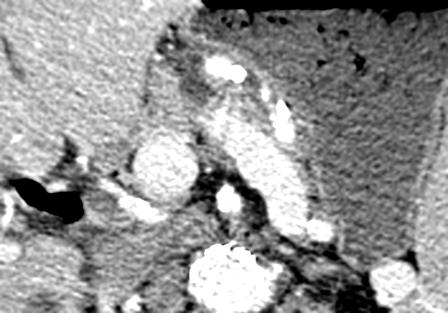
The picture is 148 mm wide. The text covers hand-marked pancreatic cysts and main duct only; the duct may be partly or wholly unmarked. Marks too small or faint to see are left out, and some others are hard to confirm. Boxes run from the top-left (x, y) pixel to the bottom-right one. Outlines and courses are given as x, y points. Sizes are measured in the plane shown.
Portal venous CT of the pancreas, axial slice, window level 50, width 250 HU.
A cyst is seen in the pancreas; it measures about 19 by 10 mm here. It measures about 20 HU, against about 95 HU in the tissue around it. Cyst at (174, 50) to (214, 104).